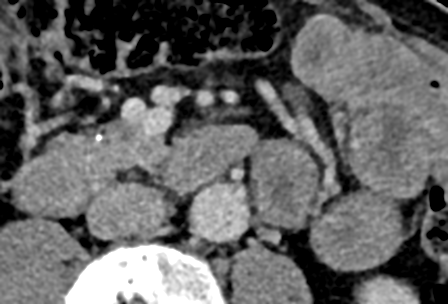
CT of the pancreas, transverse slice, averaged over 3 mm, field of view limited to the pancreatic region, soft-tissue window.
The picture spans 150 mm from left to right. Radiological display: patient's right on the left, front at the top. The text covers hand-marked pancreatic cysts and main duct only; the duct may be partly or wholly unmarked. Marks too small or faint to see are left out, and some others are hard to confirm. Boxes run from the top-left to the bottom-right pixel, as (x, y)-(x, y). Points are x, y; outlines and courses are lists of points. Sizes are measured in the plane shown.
FINDINGS: The main pancreatic duct is cut across, about 2 mm wide. Main duct: (123, 132).
Conclusion: Main pancreatic duct up to about 2 mm in this view.